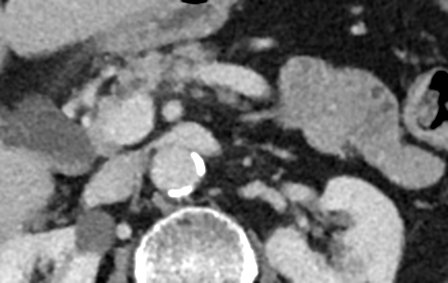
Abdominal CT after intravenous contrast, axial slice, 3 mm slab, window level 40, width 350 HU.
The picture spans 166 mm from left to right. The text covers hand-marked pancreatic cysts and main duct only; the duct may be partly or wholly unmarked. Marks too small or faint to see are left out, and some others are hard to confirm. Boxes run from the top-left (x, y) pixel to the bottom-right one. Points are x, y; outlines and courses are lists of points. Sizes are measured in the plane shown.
This slice does not pass through a cyst. The main duct is cut in two separate segments on this slice, about 4 mm wide. First duct segment at (121, 92). Position of the second duct segment: (137, 82).